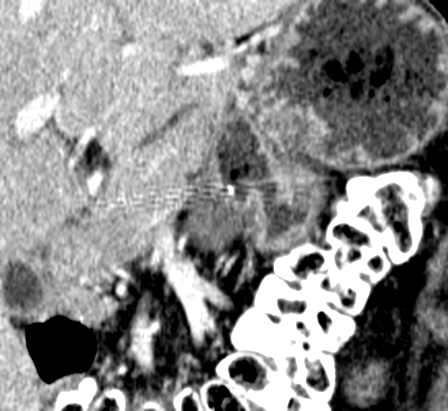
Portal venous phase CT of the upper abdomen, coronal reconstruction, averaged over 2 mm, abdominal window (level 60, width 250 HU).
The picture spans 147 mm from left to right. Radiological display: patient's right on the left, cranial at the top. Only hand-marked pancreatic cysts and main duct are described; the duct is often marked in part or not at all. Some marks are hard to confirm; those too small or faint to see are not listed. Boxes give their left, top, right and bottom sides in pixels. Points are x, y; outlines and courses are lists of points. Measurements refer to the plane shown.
No pancreatic cyst is seen on this plane. A 25 mm stretch of the main pancreatic duct lies in the plane, about 3 mm in caliber. Course of the main duct: (142, 144) (170, 123) (191, 105).